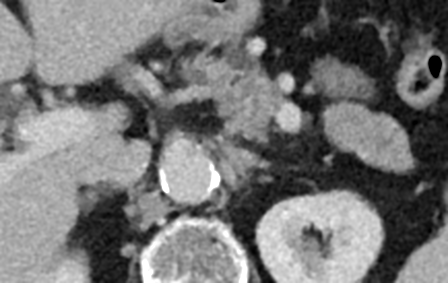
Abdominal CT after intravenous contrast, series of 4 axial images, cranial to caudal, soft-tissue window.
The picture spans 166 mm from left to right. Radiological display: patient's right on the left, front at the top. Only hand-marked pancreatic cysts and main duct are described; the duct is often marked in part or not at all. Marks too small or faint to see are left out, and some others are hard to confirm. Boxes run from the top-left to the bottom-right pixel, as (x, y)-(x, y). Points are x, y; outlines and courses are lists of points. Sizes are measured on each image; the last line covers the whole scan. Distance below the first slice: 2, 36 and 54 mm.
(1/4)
This slice shows two cysts in the pancreas. From left to right on the picture: The first measures about 6 by 4 mm. The second measures about 10 x 9 mm. First cyst at (193, 71)-(205, 83). Second cyst at (226, 44)-(250, 67).
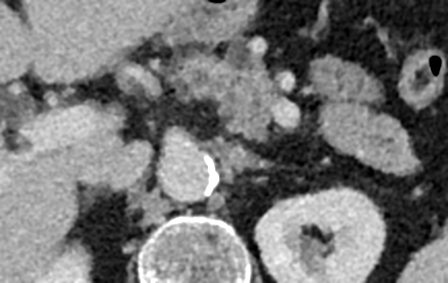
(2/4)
This slice shows two cysts in the pancreas. From left to right on the picture: The first measures about 5 mm. The second is about 12 by 9 mm. The attenuation of the second is about 0 HU. First cyst: (199, 77). Second cyst: (226, 38)-(252, 65).
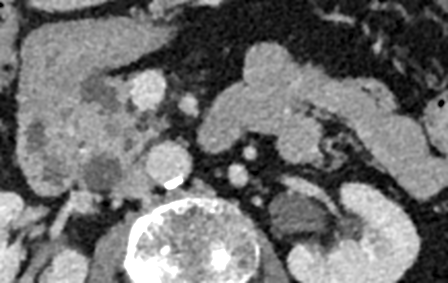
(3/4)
This slice shows a cyst in the pancreas, about 18 x 12 mm. It measures about 5 HU. The main pancreatic duct meets this plane in three places, 5 to 7 mm in caliber. Position of the cyst: (80, 74)-(119, 112). Position of the first duct segment: (100, 112). Position of the second duct segment: (111, 129). Third duct segment: (128, 144).
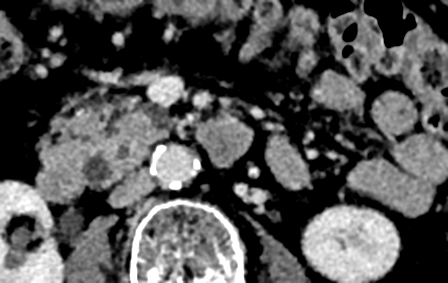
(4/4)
There is a pancreatic cyst, measuring about 12 by 8 mm on this slice. Its attenuation is about 20 HU. The main duct crosses this plane, about 4 mm in caliber. Position of the cyst: (144, 105)-(168, 129). Main duct: (122, 153).
Conclusion: Four cystic lesions of the pancreas, the largest 31 mm. Main pancreatic duct up to about 7 mm.